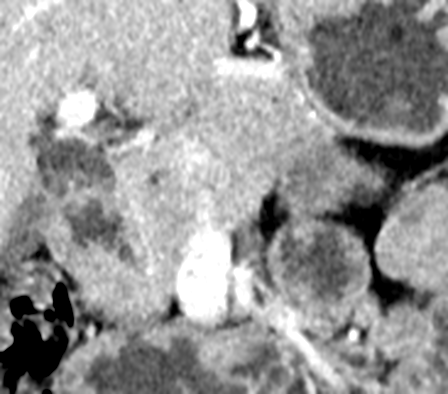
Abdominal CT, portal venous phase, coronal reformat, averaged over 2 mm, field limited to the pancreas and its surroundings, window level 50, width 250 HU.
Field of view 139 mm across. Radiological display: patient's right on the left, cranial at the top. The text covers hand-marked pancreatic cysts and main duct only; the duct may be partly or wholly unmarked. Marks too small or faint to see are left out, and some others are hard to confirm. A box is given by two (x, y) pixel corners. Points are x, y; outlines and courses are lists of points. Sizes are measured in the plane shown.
Findings: This plane does not pass through a cyst. The main pancreatic duct is cut across, about 3 mm wide. Main duct: (155, 178).
IMPRESSION: Main pancreatic duct up to about 3 mm in this view.